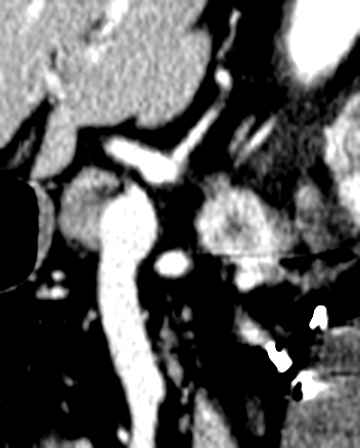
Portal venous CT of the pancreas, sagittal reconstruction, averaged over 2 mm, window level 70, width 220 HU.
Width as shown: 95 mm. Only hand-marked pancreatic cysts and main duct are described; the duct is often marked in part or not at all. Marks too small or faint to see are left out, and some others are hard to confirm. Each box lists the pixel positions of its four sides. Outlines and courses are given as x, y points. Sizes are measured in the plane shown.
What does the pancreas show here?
This plane shows a cystic lesion in the pancreas, about 6 by 4 mm. Cyst: left=94, top=183, right=111, bottom=204.